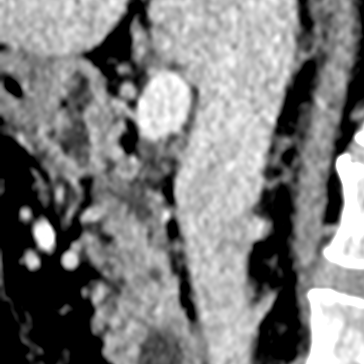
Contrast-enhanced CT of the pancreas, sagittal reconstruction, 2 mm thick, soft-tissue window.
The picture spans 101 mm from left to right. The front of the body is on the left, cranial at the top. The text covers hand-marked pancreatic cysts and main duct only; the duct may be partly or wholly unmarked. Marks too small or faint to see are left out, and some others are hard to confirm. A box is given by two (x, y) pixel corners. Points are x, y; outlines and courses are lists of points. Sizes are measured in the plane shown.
Description: A cystic lesion is seen in the pancreas; it measures about 1.4 x 1.1 cm here. Its attenuation is about 20 HU. Position of the cyst: (117, 175)-(156, 223).
Impression: Cystic lesion in the pancreas.